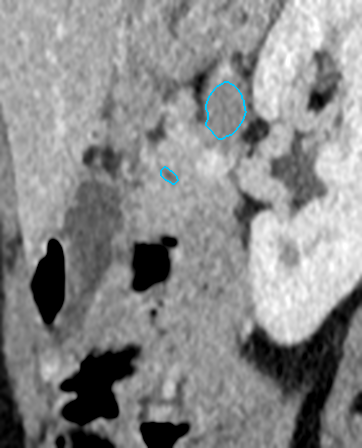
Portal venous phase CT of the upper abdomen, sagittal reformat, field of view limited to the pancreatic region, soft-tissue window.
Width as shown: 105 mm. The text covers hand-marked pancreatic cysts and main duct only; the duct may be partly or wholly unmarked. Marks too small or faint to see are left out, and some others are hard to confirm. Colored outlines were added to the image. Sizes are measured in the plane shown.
The structure outlined in blue is the main pancreatic duct. The main pancreatic duct meets this plane in two places, 3 to 14 mm in caliber.